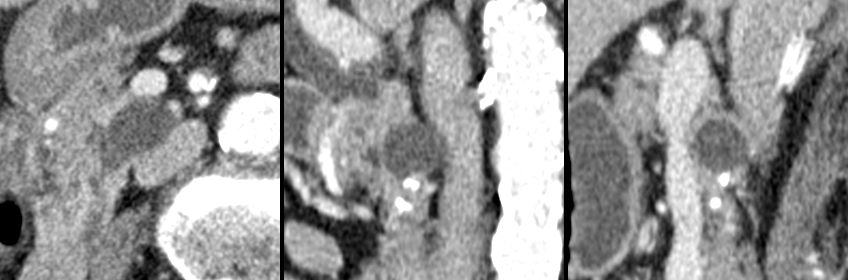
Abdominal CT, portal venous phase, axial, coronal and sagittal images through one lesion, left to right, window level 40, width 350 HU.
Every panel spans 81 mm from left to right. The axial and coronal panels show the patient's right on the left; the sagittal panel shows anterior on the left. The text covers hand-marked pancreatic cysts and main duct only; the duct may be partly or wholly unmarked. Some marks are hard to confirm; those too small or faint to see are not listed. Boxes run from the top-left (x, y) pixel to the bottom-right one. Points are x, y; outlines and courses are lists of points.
Findings: Pancreatic cystic lesion, seen in three planes. Here it spans about 22 mm from side to side, 19 mm from front to back and 17 mm from top to bottom. Its attenuation is about 10 HU; the surrounding tissue measures about 90 HU. The main duct can be seen on the axial, coronal and sagittal panels, about 4 mm in diameter. Cyst on the axial panel: (99, 100) to (175, 166). Position of the cyst on the coronal panel: (383, 122) to (447, 178). Cyst on the sagittal panel at (692, 118) to (748, 170).
Impression: 22 mm cystic lesion in the pancreas.